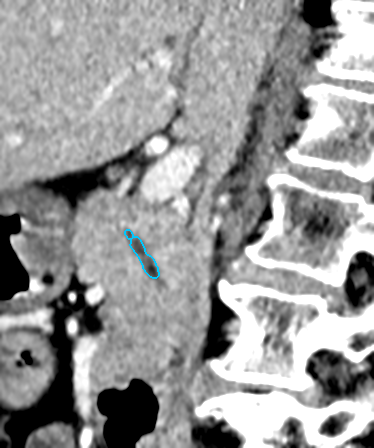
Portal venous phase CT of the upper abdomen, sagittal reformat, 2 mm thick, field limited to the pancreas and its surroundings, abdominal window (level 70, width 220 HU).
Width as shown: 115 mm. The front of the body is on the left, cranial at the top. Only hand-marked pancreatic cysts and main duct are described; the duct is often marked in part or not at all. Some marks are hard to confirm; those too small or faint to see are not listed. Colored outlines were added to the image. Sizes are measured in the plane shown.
FINDINGS: The structure outlined in blue is the main pancreatic duct. The main duct is cut in two separate segments on this plane, about 3 mm in caliber.
Summary: Main pancreatic duct up to about 3 mm in this view.